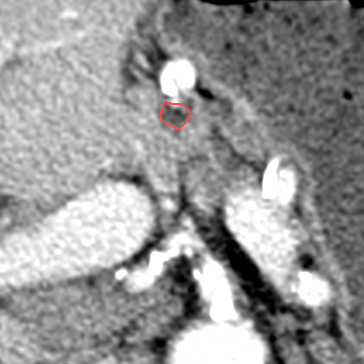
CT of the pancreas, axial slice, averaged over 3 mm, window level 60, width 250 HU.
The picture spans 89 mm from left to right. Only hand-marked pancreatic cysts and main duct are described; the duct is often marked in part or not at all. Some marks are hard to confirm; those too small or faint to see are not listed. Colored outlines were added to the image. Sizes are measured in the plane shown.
Description: The red outline marks a pancreatic cyst. This slice shows a cyst in the pancreas, about 7 by 6 mm.
IMPRESSION: Pancreatic cyst.